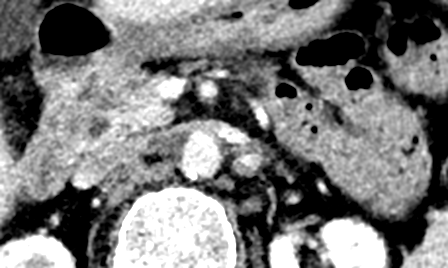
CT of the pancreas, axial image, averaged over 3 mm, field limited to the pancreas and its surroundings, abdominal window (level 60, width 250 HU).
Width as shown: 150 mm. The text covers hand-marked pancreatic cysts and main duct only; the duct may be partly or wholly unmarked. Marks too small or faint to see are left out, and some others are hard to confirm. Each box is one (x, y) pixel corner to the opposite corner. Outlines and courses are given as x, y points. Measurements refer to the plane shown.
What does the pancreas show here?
This slice shows three cystic areas. From left to right on the picture: The first measures about 6 x 3 mm. The second is about 10 by 4 mm. The third is about 12 x 8 mm. The first and second belong to a single lesion that the plane cuts more than once. First area: (67, 114) to (77, 132). Outline of the second area: 91,74 95,74 97,76 96,90 89,99 79,100 77,96 86,85 86,78. Outline of the third area: 243,56 262,58 265,61 266,67 260,72 260,76 257,81 251,82 231,66 231,61 233,59.